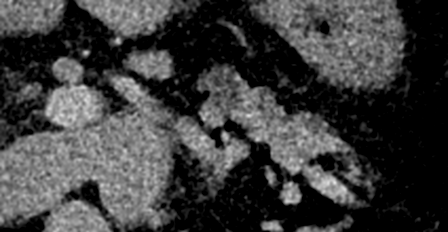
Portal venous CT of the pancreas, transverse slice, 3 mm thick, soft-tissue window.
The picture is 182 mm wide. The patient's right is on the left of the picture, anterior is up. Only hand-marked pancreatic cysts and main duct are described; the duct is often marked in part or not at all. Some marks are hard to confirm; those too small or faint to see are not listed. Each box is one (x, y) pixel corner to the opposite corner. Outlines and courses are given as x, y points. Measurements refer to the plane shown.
{"cysts": "A cystic lesion is seen in the pancreas; it measures about 7 by 3 mm here.", "position": "Position of the cyst: (214, 76) to (230, 85).", "impression": "Cystic lesion in the pancreas."}